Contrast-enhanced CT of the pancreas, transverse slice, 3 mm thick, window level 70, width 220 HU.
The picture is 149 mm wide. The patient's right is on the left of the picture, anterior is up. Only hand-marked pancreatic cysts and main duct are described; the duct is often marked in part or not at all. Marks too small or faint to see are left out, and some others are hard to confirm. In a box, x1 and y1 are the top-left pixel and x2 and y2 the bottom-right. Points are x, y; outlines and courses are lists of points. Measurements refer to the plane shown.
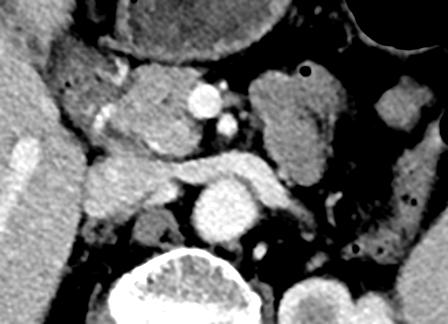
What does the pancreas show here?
No pancreatic cyst is seen on this slice. The main pancreatic duct is cut across, about 3 mm wide. Position of the main duct: (165, 101).